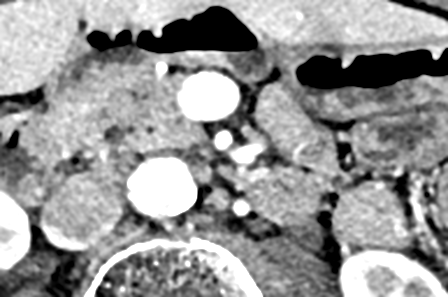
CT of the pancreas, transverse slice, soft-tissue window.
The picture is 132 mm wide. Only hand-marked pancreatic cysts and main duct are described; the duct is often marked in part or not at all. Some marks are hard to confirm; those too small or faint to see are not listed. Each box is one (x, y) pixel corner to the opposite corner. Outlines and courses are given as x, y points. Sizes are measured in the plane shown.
Findings: The main pancreatic duct is cut across, about 2 mm in caliber. Main duct at (149, 129).
Summary: Main duct up to about 2 mm wide where seen.